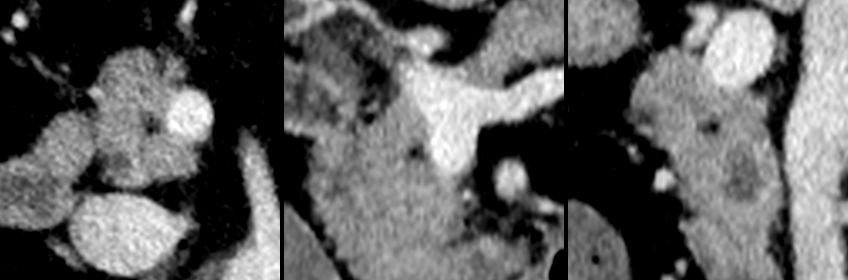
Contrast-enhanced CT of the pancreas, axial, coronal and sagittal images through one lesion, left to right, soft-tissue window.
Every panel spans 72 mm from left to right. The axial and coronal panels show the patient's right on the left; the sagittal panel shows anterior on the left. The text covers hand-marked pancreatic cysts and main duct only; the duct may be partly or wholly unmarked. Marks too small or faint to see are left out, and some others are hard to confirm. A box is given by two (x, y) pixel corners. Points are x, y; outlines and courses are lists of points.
On this image: Pancreatic cyst, seen in three planes. Dimensions on these planes: 7 (transverse) x 7 (AP) x 6 (craniocaudal) mm. The panels also cut one other cyst. Cyst on the axial panel at (140, 111)-(164, 136). Position of the cyst on the coronal panel: (403, 141)-(428, 165). Cyst on the sagittal panel: (696, 117)-(721, 139).
Impression: Pancreatic cyst, up to 7 mm.